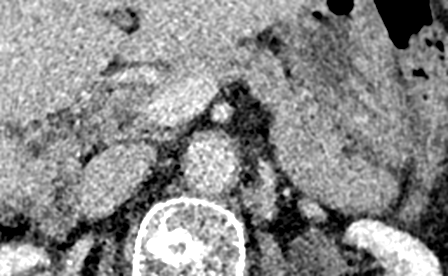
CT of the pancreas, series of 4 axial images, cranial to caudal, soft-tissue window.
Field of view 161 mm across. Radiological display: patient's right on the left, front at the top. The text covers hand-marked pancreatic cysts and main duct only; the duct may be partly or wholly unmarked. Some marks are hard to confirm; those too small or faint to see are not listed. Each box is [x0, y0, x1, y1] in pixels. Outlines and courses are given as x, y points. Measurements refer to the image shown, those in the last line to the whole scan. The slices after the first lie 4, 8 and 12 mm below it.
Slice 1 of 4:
The main duct is cut in two separate segments on this slice, about 2 mm in caliber. The first duct segment runs through 234,63 248,66. Second duct segment at (259, 69).
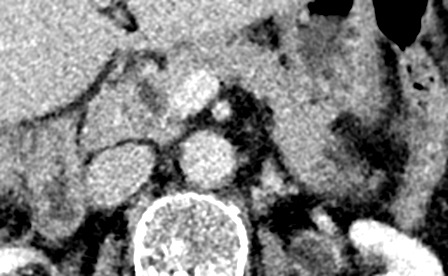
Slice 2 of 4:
Pancreatic cystic lesion, about 13 by 7 mm in this plane. The main pancreatic duct is cut across, about 2 mm wide. Position of the cyst: [138, 80, 164, 112]. Main duct at (293, 100).
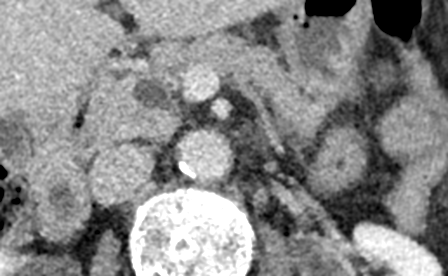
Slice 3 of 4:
Pancreatic cystic lesion, about 1.6 x 1.2 cm in this plane. Position of the cyst: [131, 78, 171, 109].
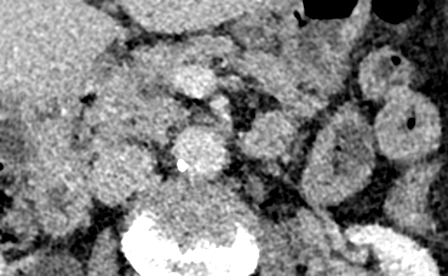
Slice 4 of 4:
This slice shows a cystic lesion in the pancreas, about 5 mm. Cyst: (141, 91).
IMPRESSION: Pancreatic cystic lesion, up to 18 mm.